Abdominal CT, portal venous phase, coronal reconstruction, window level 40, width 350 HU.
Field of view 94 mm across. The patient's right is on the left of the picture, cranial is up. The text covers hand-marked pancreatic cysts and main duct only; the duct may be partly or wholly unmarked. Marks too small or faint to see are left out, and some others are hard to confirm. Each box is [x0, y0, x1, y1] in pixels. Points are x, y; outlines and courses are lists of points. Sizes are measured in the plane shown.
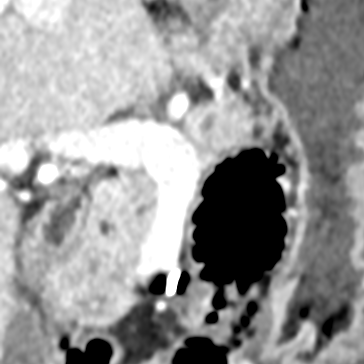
On this image: Pancreatic cystic lesion, about 4 mm in this plane. It lies about 7 mm from the main duct. The main pancreatic duct meets this plane in two places, about 2 mm wide. Cyst: (104, 227). Position of the first duct segment: (140, 212). Position of the second duct segment: (208, 121).
Impression: Pancreatic cystic lesion, up to 4 mm. Main duct up to about 2 mm wide where seen.